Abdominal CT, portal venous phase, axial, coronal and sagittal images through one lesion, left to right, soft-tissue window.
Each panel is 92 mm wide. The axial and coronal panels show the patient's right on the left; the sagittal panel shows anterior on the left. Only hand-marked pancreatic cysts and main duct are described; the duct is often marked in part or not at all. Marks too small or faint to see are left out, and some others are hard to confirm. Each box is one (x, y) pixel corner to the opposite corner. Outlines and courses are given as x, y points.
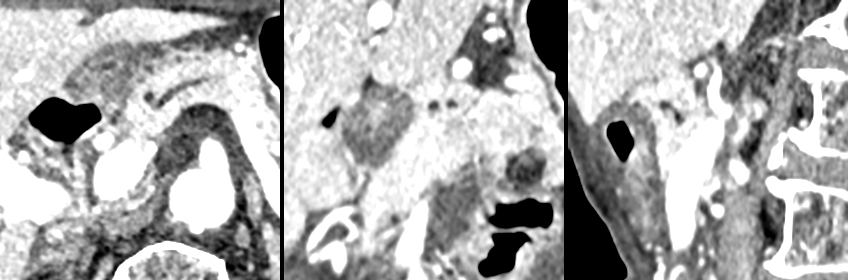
Pancreatic cystic lesion, seen in three planes. Dimensions on these planes: 3 (transverse) x 3 (AP) x 5 (craniocaudal) mm. The panels also cut one other cystic lesion. The main pancreatic duct is visible on the axial, coronal and sagittal panels, 2 to 4 mm in caliber. Cyst on the axial panel: (148, 96). Cyst on the coronal panel at (433, 104). Cyst on the sagittal panel: (664, 105).